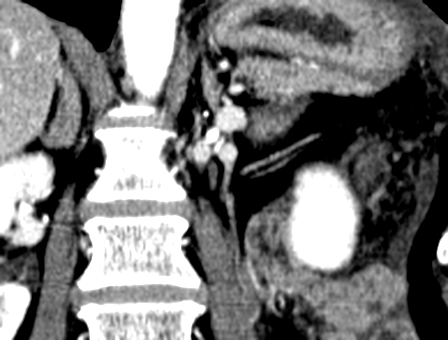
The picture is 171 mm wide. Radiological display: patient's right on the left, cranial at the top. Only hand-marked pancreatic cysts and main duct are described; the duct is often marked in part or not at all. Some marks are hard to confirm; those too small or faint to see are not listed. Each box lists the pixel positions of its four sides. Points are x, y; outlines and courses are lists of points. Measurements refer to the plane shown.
Abdominal CT after intravenous contrast, coronal reformatted image, averaged over 3 mm, window level 70, width 220 HU.
This plane does not pass through a cyst. The main duct crosses this plane, about 3 mm wide. Position of the main duct: (288, 75).